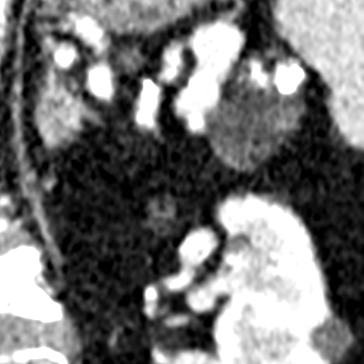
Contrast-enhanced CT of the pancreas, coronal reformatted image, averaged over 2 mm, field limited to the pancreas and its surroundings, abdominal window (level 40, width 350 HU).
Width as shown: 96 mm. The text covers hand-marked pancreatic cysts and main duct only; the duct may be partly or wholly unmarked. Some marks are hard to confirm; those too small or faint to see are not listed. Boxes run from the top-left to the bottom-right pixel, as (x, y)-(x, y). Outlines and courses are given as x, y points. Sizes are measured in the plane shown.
There is a pancreatic cystic lesion, measuring about 22 x 18 mm on this plane. It measures about -5 HU. Cyst at (213, 96)-(286, 163).